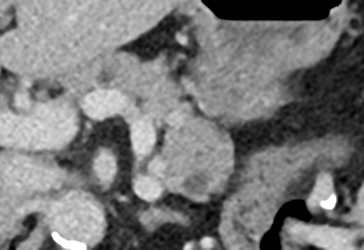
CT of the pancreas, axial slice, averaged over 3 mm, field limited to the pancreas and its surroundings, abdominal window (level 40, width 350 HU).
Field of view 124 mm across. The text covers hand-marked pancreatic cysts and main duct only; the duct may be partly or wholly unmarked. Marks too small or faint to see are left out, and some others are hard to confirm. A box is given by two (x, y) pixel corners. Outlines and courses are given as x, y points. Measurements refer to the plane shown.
On this image: This slice shows a cyst in the pancreas, about 9 x 6 mm. Outline of the cyst: (195, 171) (203, 172) (206, 176) (206, 181) (203, 185) (196, 189) (189, 190) (184, 187) (183, 182) (188, 175).
Summary: Cyst in the pancreas.